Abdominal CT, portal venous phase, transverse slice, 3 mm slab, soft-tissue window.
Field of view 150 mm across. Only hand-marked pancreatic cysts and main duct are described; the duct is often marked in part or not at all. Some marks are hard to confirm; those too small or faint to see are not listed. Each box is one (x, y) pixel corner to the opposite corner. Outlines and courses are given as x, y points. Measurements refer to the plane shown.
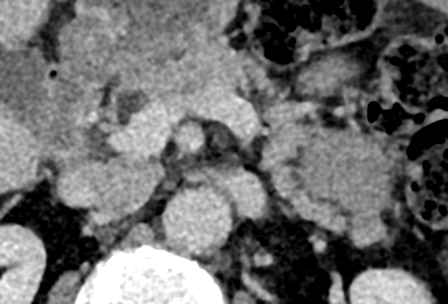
FINDINGS: This slice shows a cystic lesion in the pancreas, about 14 x 8 mm. It measures about 5 HU. The main pancreatic duct is cut across, about 2 mm in caliber. The edge of the cyst runs through 136,91 143,92 146,95 147,100 130,116 128,122 122,125 119,122 117,113 118,96 122,93. Position of the main duct: (187, 66).
Conclusion: Pancreatic cystic lesion. Main pancreatic duct up to about 2 mm in this view.